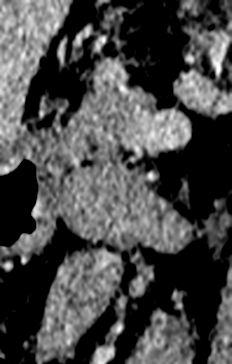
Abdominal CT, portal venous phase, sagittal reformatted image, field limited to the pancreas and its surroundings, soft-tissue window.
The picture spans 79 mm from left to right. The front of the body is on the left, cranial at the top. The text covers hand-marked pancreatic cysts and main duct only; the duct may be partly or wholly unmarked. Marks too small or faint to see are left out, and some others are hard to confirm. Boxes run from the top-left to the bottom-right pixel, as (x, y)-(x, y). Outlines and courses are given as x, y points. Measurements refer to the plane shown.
FINDINGS: A cyst is seen in the pancreas; it measures about 7 x 3 mm here. Cyst: (87, 136)-(97, 155).
IMPRESSION: 7 mm cyst in the pancreas.